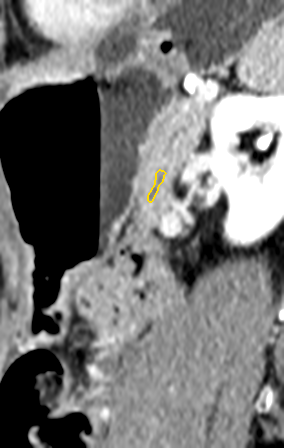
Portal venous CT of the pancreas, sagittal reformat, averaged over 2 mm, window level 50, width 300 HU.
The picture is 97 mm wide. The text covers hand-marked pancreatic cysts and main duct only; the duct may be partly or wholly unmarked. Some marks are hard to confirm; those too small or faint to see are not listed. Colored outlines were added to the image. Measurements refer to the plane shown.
FINDINGS: The yellow outline marks the main pancreatic duct. This plane does not pass through a cyst. The main duct can be followed for about 11 mm on this plane, about 2 mm in diameter.
Conclusion: Main duct up to about 2 mm wide where seen.